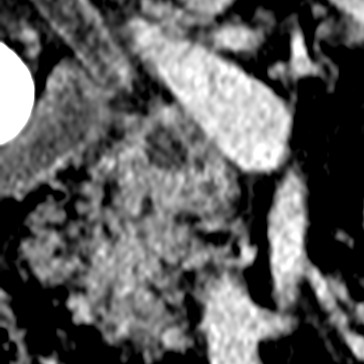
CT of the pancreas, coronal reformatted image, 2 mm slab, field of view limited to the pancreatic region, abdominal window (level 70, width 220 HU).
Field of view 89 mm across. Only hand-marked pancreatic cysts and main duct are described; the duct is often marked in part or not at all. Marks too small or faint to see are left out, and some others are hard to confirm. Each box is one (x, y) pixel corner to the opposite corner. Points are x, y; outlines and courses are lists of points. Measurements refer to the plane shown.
There is a pancreatic cyst, measuring about 13 by 9 mm on this plane. Its attenuation is about 20 HU. The main duct crosses this plane, about 2 mm in diameter. Outline of the cyst: 159,123 173,131 185,150 186,165 183,171 172,172 159,168 150,163 146,157 145,137. Position of the main duct: (199, 162).